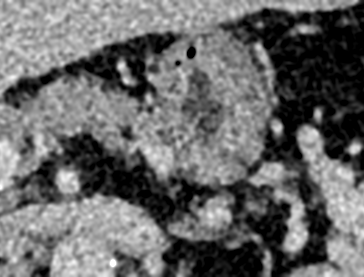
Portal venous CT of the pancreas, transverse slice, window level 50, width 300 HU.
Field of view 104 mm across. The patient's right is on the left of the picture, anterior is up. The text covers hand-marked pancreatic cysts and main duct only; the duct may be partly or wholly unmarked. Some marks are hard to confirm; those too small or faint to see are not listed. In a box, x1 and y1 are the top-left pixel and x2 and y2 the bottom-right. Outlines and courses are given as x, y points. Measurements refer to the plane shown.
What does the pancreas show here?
Pancreatic cystic lesion, about 5 mm in this plane. Position of the cyst: (126, 133).